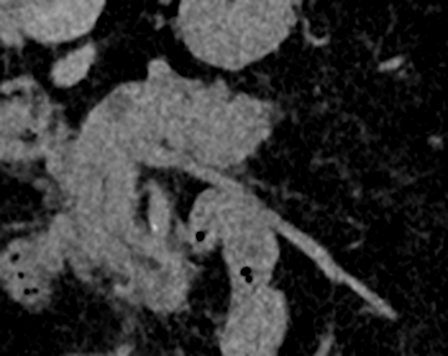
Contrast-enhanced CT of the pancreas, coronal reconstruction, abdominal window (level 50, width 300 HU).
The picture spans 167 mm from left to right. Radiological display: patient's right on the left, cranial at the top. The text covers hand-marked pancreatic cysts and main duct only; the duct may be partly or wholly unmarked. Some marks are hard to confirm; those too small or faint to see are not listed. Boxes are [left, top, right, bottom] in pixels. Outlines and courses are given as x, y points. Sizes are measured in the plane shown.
Pancreatic cyst, about 12 by 8 mm in this plane. It measures about 5 HU. Outline of the cyst: 118,92 122,92 128,96 133,102 125,109 119,119 116,121 109,121 106,119 109,115 106,104.